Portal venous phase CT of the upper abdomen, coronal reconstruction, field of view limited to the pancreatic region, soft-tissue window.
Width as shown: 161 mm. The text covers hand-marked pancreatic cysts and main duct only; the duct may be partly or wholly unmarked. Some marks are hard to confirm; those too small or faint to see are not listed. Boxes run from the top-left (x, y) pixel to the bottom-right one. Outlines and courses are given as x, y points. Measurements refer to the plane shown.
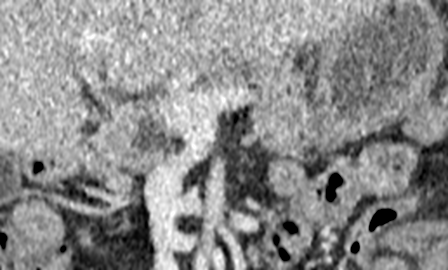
Findings: A cystic lesion is seen in the pancreas; it measures about 1.4 x 1.3 cm here. Its attenuation is about 10 HU; the surrounding tissue measures about 85 HU. Cyst: (130, 116) to (166, 152).
Impression: Cystic lesion in the pancreas.